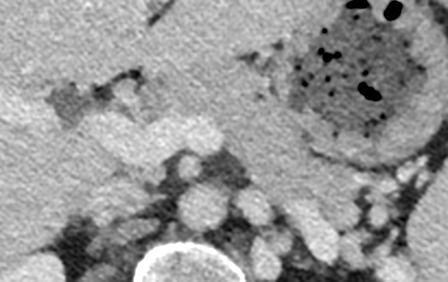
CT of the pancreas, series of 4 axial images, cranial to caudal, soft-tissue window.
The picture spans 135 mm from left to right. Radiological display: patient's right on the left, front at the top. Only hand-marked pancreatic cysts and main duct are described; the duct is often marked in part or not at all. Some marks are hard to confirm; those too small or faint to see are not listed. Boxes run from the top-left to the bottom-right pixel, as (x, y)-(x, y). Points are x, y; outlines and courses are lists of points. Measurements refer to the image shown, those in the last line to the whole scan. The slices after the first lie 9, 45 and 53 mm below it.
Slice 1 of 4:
This slice shows a cystic lesion in the pancreas, about 3 mm. Cyst at (259, 96).
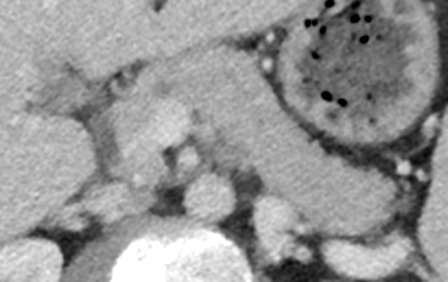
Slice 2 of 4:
This slice does not pass through a cyst. The main pancreatic duct meets this plane in two places, about 3 mm wide. First duct segment at (164, 88). Position of the second duct segment: (229, 75).
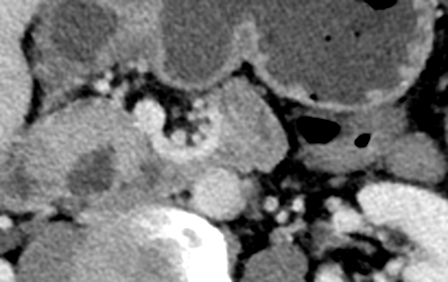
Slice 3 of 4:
Pancreatic cystic lesion, about 18 by 13 mm in this plane. Cyst at (66, 147)-(114, 196).
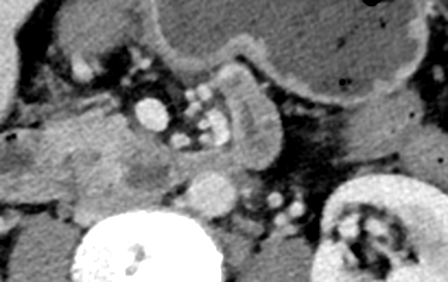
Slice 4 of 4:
This slice shows a cystic lesion in the pancreas, about 5 mm. Cyst at (60, 176)-(76, 190).
IMPRESSION: The largest cystic lesion measures up to 24 mm. Main pancreatic duct up to about 3 mm.